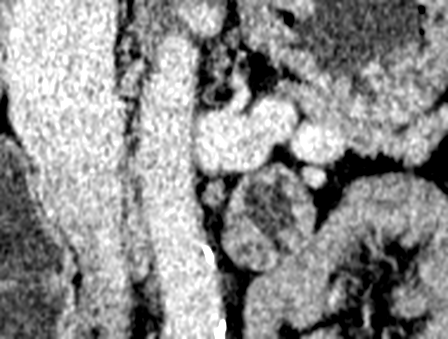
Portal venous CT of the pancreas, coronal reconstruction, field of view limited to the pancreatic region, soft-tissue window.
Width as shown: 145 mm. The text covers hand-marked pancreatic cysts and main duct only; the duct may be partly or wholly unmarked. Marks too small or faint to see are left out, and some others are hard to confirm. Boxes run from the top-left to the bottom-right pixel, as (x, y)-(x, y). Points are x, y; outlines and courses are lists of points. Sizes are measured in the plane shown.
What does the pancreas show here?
This plane does not pass through a cyst. The main duct is cut in two separate segments on this plane, about 2 mm wide. Position of the first duct segment: (360, 139). Second duct segment at (428, 135).